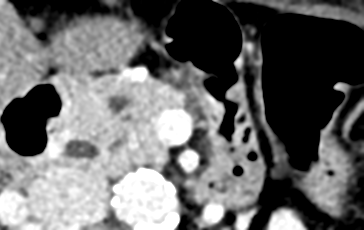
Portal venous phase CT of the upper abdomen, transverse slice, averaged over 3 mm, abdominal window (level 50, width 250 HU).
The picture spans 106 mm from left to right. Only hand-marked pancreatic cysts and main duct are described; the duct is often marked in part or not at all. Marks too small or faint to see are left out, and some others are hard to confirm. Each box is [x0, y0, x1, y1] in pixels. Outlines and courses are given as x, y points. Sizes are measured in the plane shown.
A cyst is seen in the pancreas; it measures about 6 x 5 mm here. The distance from it to the main pancreatic duct is about 7 mm. The main pancreatic duct is cut across, about 3 mm in diameter. Cyst: [108, 96, 128, 111]. Position of the main duct: (118, 142).